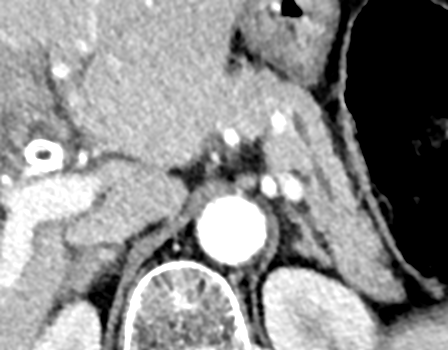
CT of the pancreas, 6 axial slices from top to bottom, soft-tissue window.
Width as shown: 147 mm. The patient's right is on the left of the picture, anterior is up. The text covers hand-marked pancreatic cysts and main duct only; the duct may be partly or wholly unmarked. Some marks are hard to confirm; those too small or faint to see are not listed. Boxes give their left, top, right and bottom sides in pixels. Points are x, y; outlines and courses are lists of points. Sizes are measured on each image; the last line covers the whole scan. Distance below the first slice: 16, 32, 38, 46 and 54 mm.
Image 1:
No pancreatic cyst is seen on this slice. The main pancreatic duct meets this plane in three places, about 3 mm in caliber. First duct segment at (298, 125). Position of the second duct segment: (304, 179). The third duct segment runs through (318, 171) (329, 195).
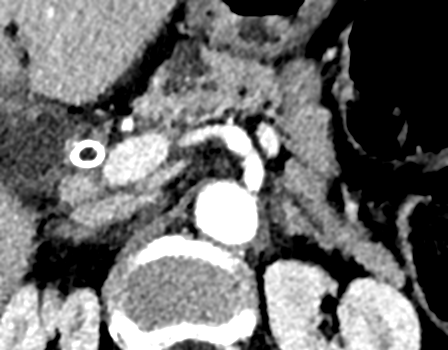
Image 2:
Pancreatic cyst, about 2.0 x 1.4 cm in this plane. It measures about 25 HU. The main pancreatic duct is cut across, about 3 mm in diameter. Cyst at left=162, top=41, right=209, bottom=94. Main duct at (206, 86).
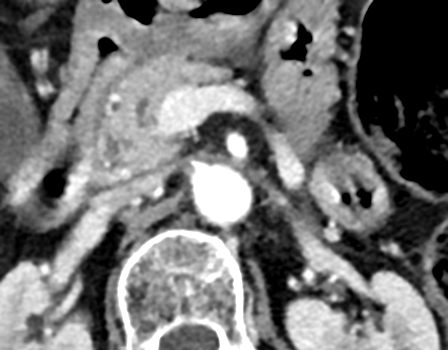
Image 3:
The main pancreatic duct is cut across, about 3 mm wide. Main duct: (143, 103).
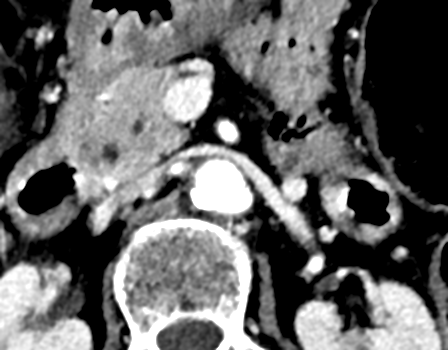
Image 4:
No pancreatic cyst is seen on this slice. The main duct crosses this plane, about 3 mm in diameter. Main duct: (137, 127).
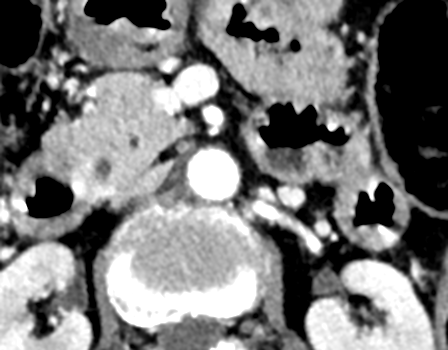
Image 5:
The main pancreatic duct is cut across, about 3 mm in caliber. Main duct at (133, 142).
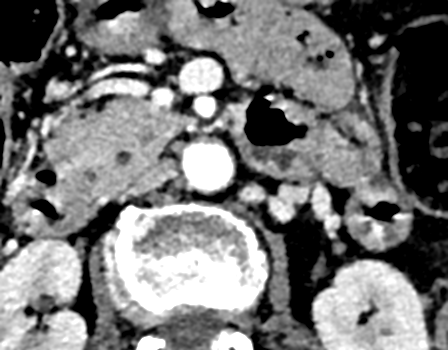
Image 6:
This slice shows a cyst in the pancreas, about 4 mm. The main pancreatic duct is cut across, about 4 mm in caliber. Position of the cyst: (148, 136). Position of the main duct: (123, 157).
Summary: Largest pancreatic cyst up to 26 mm. The main duct measures up to about 4 mm.